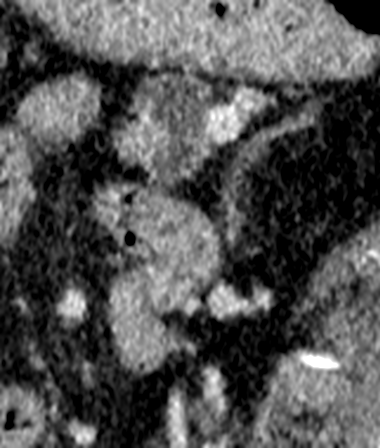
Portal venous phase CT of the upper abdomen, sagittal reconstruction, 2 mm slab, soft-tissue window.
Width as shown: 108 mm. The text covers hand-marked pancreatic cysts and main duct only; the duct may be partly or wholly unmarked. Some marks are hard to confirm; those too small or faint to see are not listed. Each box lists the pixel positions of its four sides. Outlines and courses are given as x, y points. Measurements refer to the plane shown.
Findings: Pancreatic cystic lesion, about 2.9 x 2.4 cm in this plane. Its attenuation is about 15 HU. The edge of the cyst runs through (171, 74) (178, 74) (184, 80) (201, 81) (210, 95) (227, 100) (213, 106) (208, 111) (199, 135) (187, 136) (184, 139) (197, 151) (188, 160) (189, 166) (162, 174) (152, 168) (151, 164) (156, 154) (168, 145) (170, 135) (153, 120) (152, 107) (144, 100) (140, 89) (145, 88) (157, 92).
Conclusion: Cystic lesion in the pancreas.